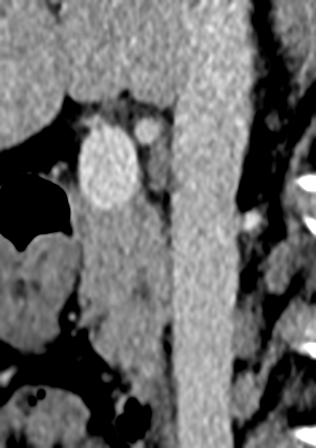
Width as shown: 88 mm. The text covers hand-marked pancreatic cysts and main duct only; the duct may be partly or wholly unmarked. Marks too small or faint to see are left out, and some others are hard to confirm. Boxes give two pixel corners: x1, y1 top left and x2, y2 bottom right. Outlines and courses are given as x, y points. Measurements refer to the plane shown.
Portal venous phase CT of the upper abdomen, sagittal reconstruction, 2 mm thick, field of view limited to the pancreatic region, abdominal window (level 70, width 220 HU).
On this image: This plane does not pass through a cyst. The main pancreatic duct runs in this plane for about 11 mm, about 3 mm in caliber. The main duct runs through 140,272 147,299.
IMPRESSION: Main pancreatic duct up to about 3 mm in this view.